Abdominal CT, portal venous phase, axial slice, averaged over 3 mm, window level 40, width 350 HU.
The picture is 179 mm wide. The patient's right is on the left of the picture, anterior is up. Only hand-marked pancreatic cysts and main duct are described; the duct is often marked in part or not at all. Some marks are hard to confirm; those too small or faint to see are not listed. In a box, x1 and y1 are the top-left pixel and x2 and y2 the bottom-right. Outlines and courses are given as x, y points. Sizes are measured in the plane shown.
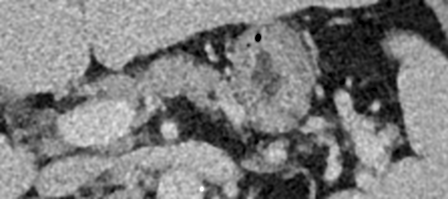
- Cysts: Pancreatic cystic lesion, about 4 mm in this plane.
- Position: Position of the cyst: (211, 95).
- Impression: Pancreatic cystic lesion.